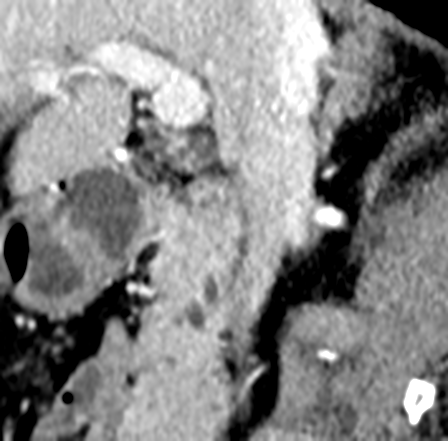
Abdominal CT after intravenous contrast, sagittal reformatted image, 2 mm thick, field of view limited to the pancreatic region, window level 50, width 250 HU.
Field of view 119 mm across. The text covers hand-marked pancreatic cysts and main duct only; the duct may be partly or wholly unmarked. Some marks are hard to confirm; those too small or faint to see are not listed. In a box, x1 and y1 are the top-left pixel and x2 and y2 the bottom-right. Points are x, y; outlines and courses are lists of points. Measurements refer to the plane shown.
{"cysts": "This plane does not pass through a cyst.", "main duct": "The main duct crosses this plane, about 4 mm in caliber.", "position": "Main duct at (195, 315).", "impression": "Main pancreatic duct up to about 4 mm in this view."}